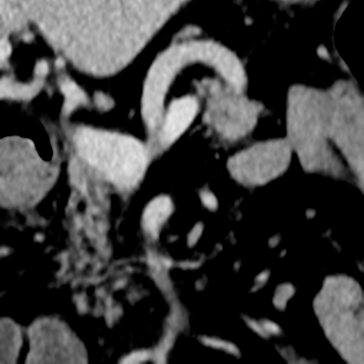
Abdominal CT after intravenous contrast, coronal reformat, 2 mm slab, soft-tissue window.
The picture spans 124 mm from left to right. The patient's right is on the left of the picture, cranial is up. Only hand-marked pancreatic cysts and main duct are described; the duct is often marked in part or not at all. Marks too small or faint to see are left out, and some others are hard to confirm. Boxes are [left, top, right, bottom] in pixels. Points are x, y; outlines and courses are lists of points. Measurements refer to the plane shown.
On this image: There is a pancreatic cyst, measuring about 10 by 5 mm on this plane. The main pancreatic duct is cut across, about 3 mm wide. Cyst at [74, 190, 87, 217]. Main duct at (91, 185).
Summary: Pancreatic cyst, up to 10 mm. Main pancreatic duct up to about 3 mm in this view.